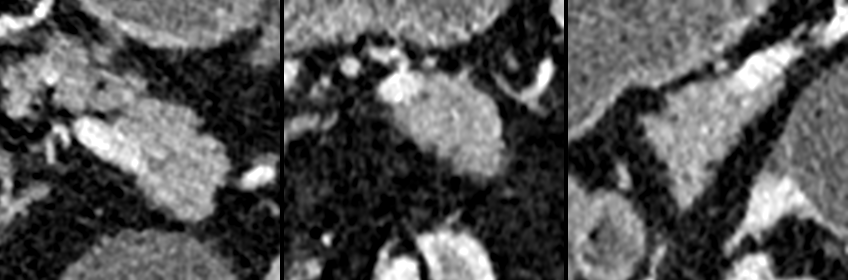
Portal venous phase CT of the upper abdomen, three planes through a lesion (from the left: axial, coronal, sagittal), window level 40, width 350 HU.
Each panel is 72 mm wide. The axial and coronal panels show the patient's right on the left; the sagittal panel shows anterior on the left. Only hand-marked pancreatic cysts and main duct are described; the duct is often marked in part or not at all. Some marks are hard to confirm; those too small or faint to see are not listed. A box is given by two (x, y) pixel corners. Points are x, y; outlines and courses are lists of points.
- Lesion: The three planes cross in a pancreatic cyst. On these planes it measures about 5 mm transverse, 4 mm anteroposterior and 4 mm craniocaudal.
- Position: Cyst on the axial panel at (156, 165). Cyst on the coronal panel at (411, 90)-(428, 106). Cyst on the sagittal panel at (733, 99).
- Impression: Pancreatic cyst, up to 5 mm.